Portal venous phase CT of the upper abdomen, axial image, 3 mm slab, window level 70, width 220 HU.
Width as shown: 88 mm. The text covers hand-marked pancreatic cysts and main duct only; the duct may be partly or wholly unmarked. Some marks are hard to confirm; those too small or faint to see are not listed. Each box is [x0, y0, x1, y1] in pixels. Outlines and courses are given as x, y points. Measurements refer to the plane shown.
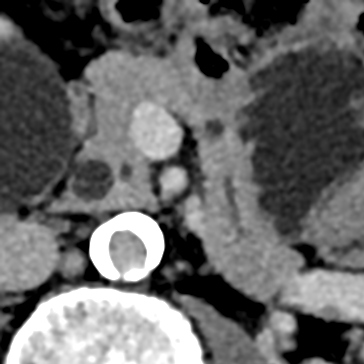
FINDINGS: A cystic lesion is seen in the pancreas; it measures about 5 mm here. The main pancreatic duct meets this plane in three places, about 3 mm wide. Cyst: (214, 127). First duct segment at (125, 172). The second duct segment runs through 227,183 235,216. Third duct segment: (241, 231).
IMPRESSION: Pancreatic cystic lesion. Main pancreatic duct up to about 3 mm in this view.